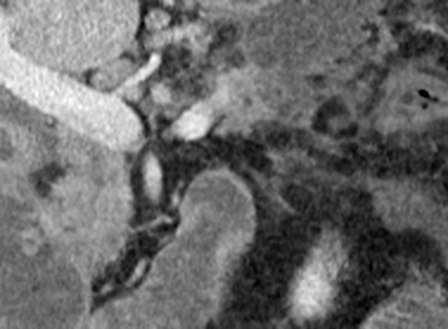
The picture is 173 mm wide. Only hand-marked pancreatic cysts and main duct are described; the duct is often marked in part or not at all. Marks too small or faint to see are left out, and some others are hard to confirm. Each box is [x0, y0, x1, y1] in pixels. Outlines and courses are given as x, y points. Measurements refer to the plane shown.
Abdominal CT, portal venous phase, coronal reformatted image, 3 mm thick, field limited to the pancreas and its surroundings, abdominal window (level 40, width 350 HU).
Findings: This plane does not pass through a cyst. The main duct is cut in three separate segments on this plane, 3 to 8 mm in caliber. First duct segment: (96, 158). Second duct segment: (99, 182). Position of the third duct segment: (247, 99).
IMPRESSION: Main pancreatic duct up to about 8 mm in this view.